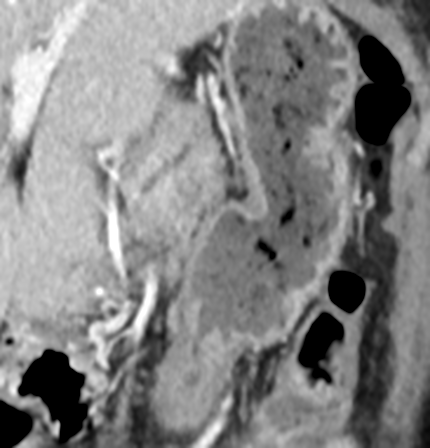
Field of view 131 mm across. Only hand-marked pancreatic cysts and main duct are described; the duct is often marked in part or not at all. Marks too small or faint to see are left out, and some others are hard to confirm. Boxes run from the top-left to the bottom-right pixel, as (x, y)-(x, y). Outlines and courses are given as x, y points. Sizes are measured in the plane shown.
Portal venous CT of the pancreas, coronal reconstruction, 2 mm thick, field limited to the pancreas and its surroundings, soft-tissue window.
No pancreatic cyst is seen on this plane. The main duct is cut in two separate segments on this plane, about 3 mm in caliber. Course of the first duct segment: (146, 187) (153, 179). Second duct segment: (177, 160).